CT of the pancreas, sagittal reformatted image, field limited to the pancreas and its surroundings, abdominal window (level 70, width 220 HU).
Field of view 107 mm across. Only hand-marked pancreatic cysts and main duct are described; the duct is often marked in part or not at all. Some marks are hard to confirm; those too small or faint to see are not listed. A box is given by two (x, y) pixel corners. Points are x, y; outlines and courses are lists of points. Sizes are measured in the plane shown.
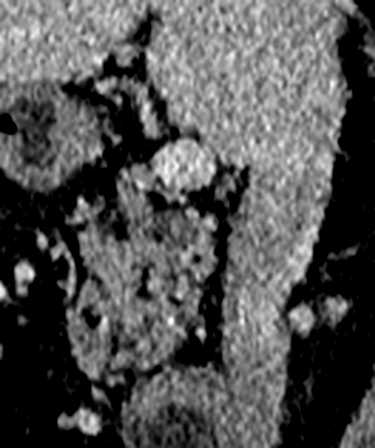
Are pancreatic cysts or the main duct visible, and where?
Pancreatic cystic lesion, about 13 by 7 mm in this plane. It measures about 10 HU. The edge of the cyst runs through (156, 220) (165, 220) (171, 225) (175, 232) (180, 232) (183, 235) (182, 239) (185, 246) (182, 248) (174, 247) (168, 249) (163, 242) (157, 242) (147, 238) (142, 232) (143, 229).